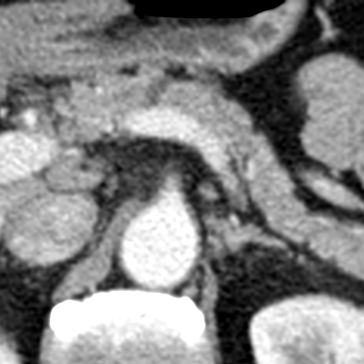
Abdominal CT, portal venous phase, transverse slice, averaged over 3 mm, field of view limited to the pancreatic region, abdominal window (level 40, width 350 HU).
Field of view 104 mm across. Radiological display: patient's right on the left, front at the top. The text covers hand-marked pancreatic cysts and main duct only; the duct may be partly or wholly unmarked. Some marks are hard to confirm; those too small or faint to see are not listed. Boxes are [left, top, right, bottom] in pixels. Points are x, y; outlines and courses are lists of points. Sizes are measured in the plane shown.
There are two pancreatic cystic lesions in view. They are listed from left to right on the picture. The first is about 8 x 5 mm. The second is about 4 mm. The first lies about 4 mm from the main duct. The main duct crosses this plane, about 3 mm wide. Outline of the first cyst: 160,75 164,75 167,78 167,86 161,94 152,101 148,97 148,89 151,81. Second cyst at (206, 81). Main duct at (126, 94).